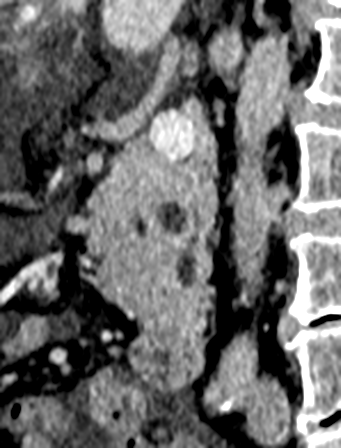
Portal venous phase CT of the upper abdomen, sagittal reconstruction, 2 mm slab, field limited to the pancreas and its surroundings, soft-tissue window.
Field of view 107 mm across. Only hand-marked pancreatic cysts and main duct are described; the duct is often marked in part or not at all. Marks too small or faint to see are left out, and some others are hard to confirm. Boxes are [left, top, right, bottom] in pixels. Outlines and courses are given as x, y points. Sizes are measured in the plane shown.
- Cysts: A cystic lesion is seen in the pancreas; it measures about 11 x 8 mm here.
- Measurements: Its attenuation is about 10 HU. It lies about 5 mm from the main duct.
- Main duct: The main duct crosses this plane, about 3 mm wide.
- Position: Cyst at [157, 201, 186, 232]. Main duct at (139, 221).
- Impression: Pancreatic cystic lesion. Main pancreatic duct up to about 3 mm in this view.